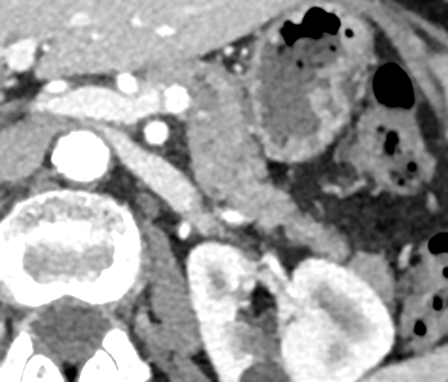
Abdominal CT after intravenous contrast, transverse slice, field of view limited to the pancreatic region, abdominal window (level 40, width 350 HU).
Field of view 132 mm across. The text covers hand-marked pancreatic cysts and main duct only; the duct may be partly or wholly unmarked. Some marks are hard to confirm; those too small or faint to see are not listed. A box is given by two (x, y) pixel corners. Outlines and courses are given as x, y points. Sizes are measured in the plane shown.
Description: The main pancreatic duct meets this plane in two places, about 3 mm in caliber. The first duct segment runs through (199, 77) (211, 93). Second duct segment: (238, 158).
IMPRESSION: Main pancreatic duct up to about 3 mm in this view.